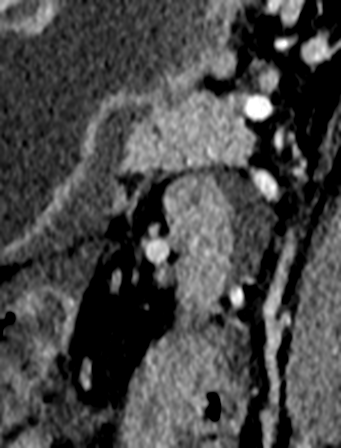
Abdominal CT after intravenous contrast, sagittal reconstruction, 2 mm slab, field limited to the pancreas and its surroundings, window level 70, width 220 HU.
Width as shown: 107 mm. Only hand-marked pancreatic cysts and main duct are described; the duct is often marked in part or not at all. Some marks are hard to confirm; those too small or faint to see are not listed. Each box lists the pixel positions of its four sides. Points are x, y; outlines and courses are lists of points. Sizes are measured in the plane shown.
No pancreatic cyst is seen on this plane. The main pancreatic duct is cut across, about 3 mm in diameter. Main duct at (156, 130).